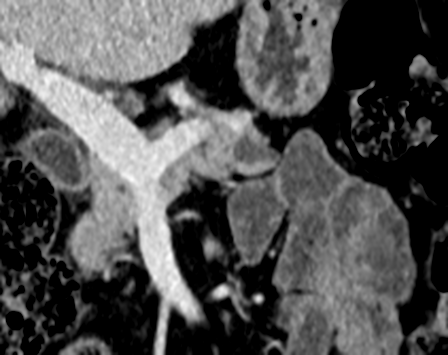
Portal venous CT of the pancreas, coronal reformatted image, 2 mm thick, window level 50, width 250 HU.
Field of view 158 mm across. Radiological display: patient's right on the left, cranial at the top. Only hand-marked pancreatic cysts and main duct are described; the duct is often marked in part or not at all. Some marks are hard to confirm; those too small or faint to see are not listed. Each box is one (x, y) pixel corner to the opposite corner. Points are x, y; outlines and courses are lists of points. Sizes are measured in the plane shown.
Description: A cystic lesion is seen in the pancreas; it measures about 1.1 x 1.0 cm here. Its attenuation is about 15 HU. The main pancreatic duct meets this plane in two places, about 2 mm in diameter. The edge of the cyst runs through 245,135 262,151 259,157 253,162 240,161 234,156 233,150 236,143. First duct segment at (120, 188). Second duct segment: (226, 148).
Conclusion: Cystic lesion in the pancreas. Main duct up to about 2 mm wide where seen.